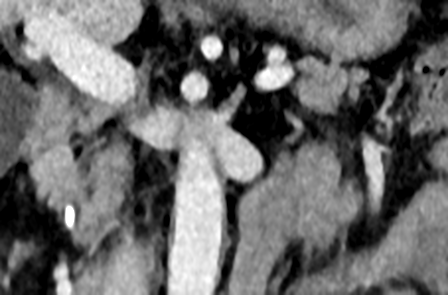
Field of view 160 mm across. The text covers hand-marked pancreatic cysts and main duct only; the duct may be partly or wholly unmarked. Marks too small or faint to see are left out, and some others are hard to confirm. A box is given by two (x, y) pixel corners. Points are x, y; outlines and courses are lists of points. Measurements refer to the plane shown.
Abdominal CT, portal venous phase, coronal reformatted image, averaged over 2 mm, soft-tissue window.
{"cysts": "Pancreatic cyst, about 4 mm in this plane.", "measurements": "The distance from it to the main pancreatic duct is about 3 mm.", "main duct": "The main duct crosses this plane, about 4 mm in caliber.", "position": "Cyst: (74, 205). Main duct: (88, 191).", "impression": "Cyst in the pancreas. Main pancreatic duct up to about 4 mm in this view."}